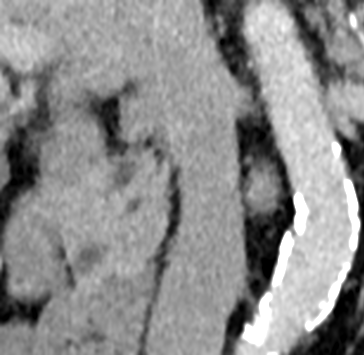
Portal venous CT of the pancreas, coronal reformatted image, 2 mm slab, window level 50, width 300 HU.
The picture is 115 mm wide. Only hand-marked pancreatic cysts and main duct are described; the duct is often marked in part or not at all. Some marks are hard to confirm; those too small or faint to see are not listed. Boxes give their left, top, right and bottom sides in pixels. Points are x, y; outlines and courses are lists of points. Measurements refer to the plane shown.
There is a pancreatic cyst, measuring about 11 by 6 mm on this plane. The main pancreatic duct is cut across, about 3 mm in diameter. Outline of the cyst: (101, 245) (106, 245) (107, 248) (97, 259) (83, 269) (78, 258) (78, 251) (83, 247) (95, 248). Position of the main duct: (133, 205).